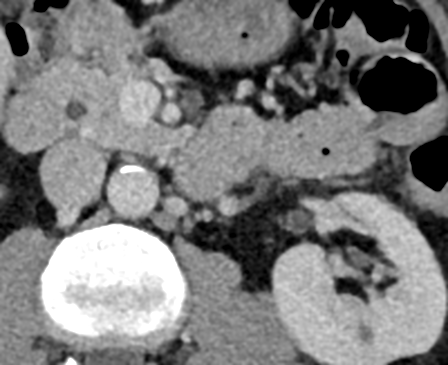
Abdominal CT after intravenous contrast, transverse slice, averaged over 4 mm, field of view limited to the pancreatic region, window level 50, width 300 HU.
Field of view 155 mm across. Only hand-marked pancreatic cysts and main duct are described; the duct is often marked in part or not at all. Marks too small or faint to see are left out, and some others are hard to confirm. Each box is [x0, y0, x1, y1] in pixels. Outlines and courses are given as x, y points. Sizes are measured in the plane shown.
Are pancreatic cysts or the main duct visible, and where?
This slice does not pass through a cyst. The main duct crosses this plane, about 3 mm in diameter. Main duct: (105, 114).